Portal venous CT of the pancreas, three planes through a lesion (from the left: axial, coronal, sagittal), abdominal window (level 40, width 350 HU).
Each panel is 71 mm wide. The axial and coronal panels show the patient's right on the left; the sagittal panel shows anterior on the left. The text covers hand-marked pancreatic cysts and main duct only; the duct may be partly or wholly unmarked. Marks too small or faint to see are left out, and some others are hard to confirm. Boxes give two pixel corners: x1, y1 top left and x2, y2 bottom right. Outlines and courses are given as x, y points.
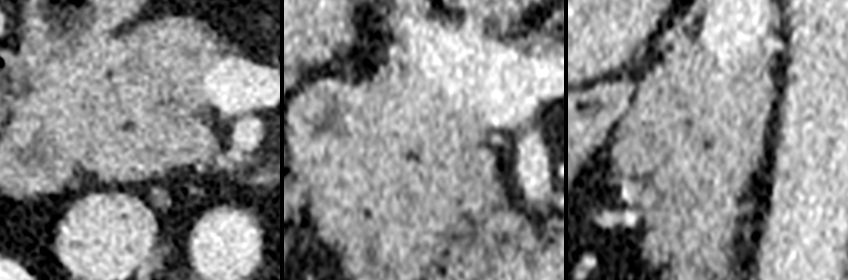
Findings: All three panels show a cyst in the pancreas. Dimensions on these planes: 4 (transverse) x 3 (AP) x 4 (craniocaudal) mm. Position of the cyst on the axial panel: (128, 127). Cyst on the coronal panel at (413, 156). Position of the cyst on the sagittal panel: (709, 144).
Conclusion: Pancreatic cyst, up to 4 mm.